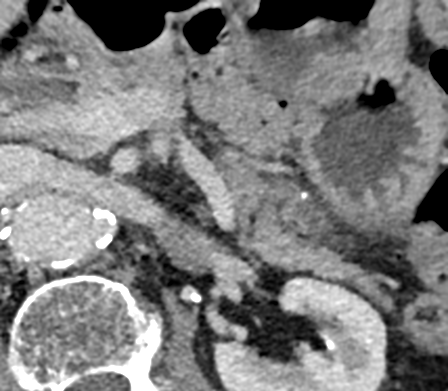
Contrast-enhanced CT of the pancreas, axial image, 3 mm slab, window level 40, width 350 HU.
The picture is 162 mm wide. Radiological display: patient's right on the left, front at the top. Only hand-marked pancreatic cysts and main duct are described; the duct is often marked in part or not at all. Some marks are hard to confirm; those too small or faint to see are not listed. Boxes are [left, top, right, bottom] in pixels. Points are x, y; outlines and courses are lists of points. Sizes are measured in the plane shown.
{"cysts": "No pancreatic cyst is seen on this slice.", "main duct": "The main pancreatic duct is cut across, about 3 mm wide.", "position": "Main duct: (129, 86).", "impression": "Main pancreatic duct up to about 3 mm in this view."}